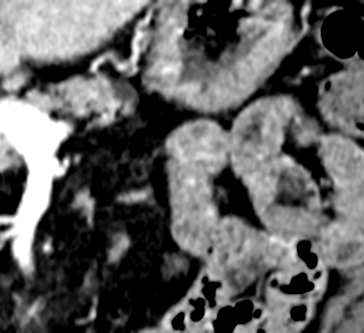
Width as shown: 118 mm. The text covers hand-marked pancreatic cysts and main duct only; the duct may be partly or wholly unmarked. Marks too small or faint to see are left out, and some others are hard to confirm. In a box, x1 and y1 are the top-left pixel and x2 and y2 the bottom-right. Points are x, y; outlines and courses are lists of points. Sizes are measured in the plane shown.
Abdominal CT, portal venous phase, coronal reconstruction, 2 mm slab, field limited to the pancreas and its surroundings, window level 60, width 250 HU.
FINDINGS: A cyst is seen in the pancreas; it measures about 9 by 6 mm here. Its attenuation is about 10 HU. The edge of the cyst runs through 113,81 126,81 129,83 134,92 133,97 128,100 117,98 114,95 112,87.
Summary: Pancreatic cyst.